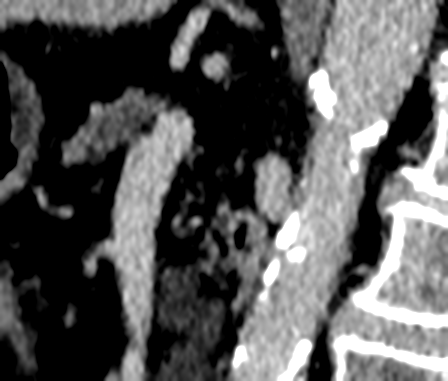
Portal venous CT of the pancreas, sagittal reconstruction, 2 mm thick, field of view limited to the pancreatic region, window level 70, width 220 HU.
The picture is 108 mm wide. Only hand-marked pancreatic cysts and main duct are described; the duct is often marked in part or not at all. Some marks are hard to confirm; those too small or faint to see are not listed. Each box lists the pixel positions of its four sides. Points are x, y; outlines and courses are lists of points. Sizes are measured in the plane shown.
Findings: There is a pancreatic cystic lesion, measuring about 28 by 20 mm on this plane. The picture's edge cuts through it. It measures about 5 HU. The edge of the cyst runs through (174, 269) (184, 271) (187, 282) (199, 297) (236, 298) (239, 300) (237, 309) (227, 310) (221, 316) (216, 341) (204, 347) (201, 356) (201, 368) (196, 380) (156, 380) (157, 373) (171, 352) (173, 342) (160, 326) (161, 295) (157, 287) (167, 279).
Summary: Pancreatic cystic lesion.